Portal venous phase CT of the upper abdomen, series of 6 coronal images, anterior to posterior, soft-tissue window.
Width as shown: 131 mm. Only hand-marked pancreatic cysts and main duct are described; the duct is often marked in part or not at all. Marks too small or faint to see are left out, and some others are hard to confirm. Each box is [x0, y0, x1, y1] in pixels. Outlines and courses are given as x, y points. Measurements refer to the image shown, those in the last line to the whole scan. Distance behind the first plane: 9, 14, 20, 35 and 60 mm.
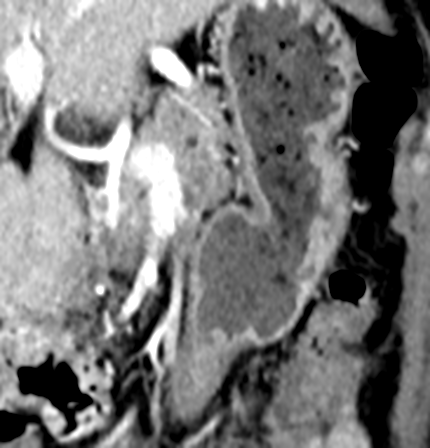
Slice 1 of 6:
No pancreatic cyst is seen on this plane. The main pancreatic duct meets this plane in two places, about 3 mm in caliber. First duct segment: (142, 193). Second duct segment at (191, 142).
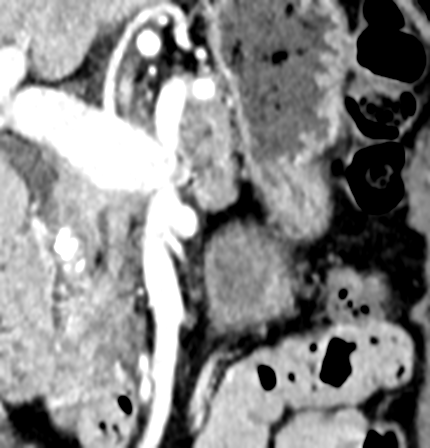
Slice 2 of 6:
No pancreatic cyst is seen on this plane. The main duct is cut in two separate segments on this plane, about 3 mm in diameter. The first duct segment runs through 103,246 105,210. Second duct segment at (208, 131).
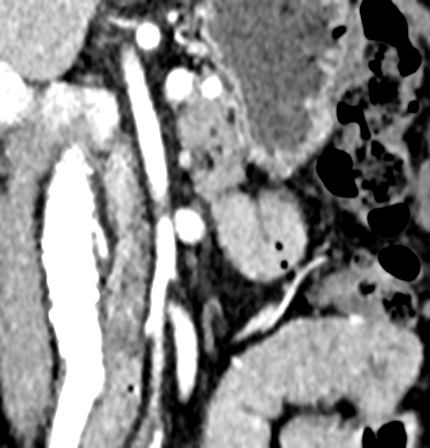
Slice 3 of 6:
A cyst is seen in the pancreas; it measures about 4 mm here. The main pancreatic duct is cut across, about 3 mm wide. Position of the cyst: (219, 146). Position of the main duct: (213, 134).
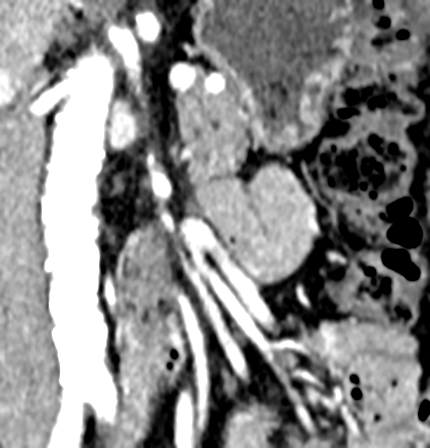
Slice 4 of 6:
A cyst is seen in the pancreas; it measures about 3 mm here. The main duct crosses this plane, about 2 mm in caliber. Cyst: (196, 132). Position of the main duct: (215, 125).
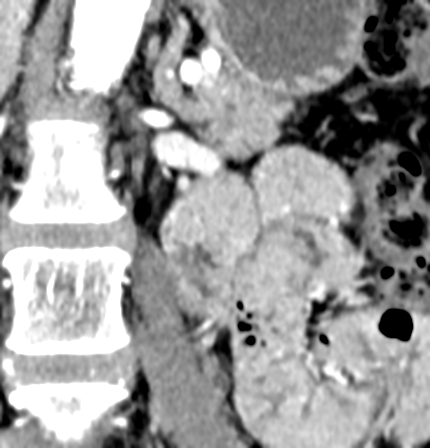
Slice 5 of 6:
This plane does not pass through a cyst. The main duct crosses this plane, about 3 mm in diameter. Main duct: (230, 108).
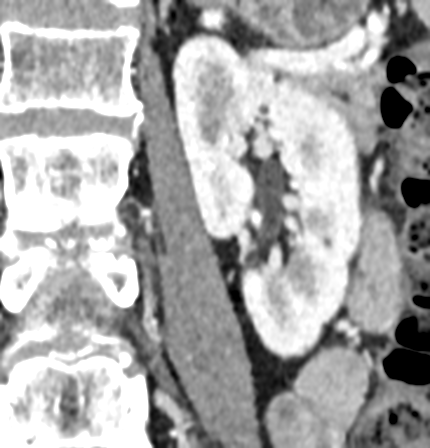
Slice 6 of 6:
There is a pancreatic cyst, measuring about 6 x 3 mm on this plane. Cyst: [332, 86, 348, 101].
Impression: Three cystic lesions of the pancreas, the largest 6 mm. The main duct measures up to about 3 mm.